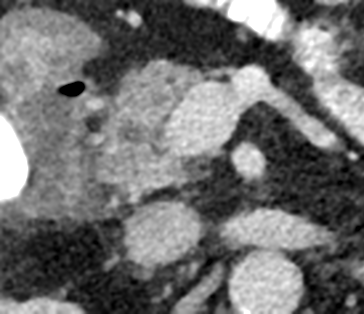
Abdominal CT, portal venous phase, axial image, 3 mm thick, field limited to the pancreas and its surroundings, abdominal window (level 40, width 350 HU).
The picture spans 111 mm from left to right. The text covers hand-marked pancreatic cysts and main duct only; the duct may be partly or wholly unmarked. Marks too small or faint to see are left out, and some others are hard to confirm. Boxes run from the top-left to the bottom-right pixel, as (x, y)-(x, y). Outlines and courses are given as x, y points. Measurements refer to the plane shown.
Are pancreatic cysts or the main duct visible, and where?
This slice shows a cyst in the pancreas, about 8 by 7 mm. It measures about 25 HU, against about 80 HU in the tissue around it. The main duct crosses this plane, about 2 mm in diameter. Position of the cyst: (118, 121)-(141, 143). Main duct: (160, 100).